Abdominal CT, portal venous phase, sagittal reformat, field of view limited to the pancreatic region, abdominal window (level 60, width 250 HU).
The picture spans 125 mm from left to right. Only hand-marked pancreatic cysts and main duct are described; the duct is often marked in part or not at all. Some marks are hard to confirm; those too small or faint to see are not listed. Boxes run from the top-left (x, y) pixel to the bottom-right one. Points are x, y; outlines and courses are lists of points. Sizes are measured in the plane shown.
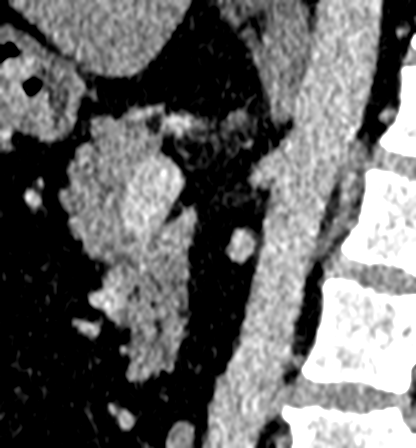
FINDINGS: There is a pancreatic cyst, measuring about 3 mm on this plane. Position of the cyst: (106, 188).
Summary: Pancreatic cyst.